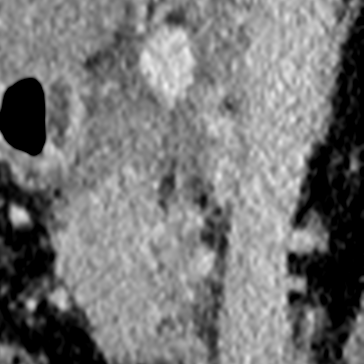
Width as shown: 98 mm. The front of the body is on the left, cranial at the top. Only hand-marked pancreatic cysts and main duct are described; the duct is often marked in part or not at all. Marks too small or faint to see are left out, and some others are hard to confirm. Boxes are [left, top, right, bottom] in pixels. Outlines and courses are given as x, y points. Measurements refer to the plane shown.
Abdominal CT, portal venous phase, sagittal reformat, averaged over 3 mm, window level 50, width 250 HU.
{"cysts": "Pancreatic cyst, about 4 mm in this plane.", "position": "Cyst at (155, 249).", "impression": "Pancreatic cyst."}